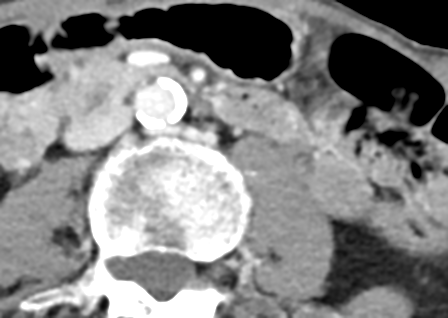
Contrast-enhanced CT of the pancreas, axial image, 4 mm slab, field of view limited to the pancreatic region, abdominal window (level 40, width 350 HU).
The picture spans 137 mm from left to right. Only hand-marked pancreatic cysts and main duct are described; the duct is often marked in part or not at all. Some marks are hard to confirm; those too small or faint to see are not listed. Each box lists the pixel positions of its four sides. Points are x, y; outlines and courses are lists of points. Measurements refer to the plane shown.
Description: No pancreatic cyst is seen on this slice. The main duct crosses this plane, about 3 mm wide. Main duct at (97, 100).
Conclusion: Main pancreatic duct up to about 3 mm in this view.